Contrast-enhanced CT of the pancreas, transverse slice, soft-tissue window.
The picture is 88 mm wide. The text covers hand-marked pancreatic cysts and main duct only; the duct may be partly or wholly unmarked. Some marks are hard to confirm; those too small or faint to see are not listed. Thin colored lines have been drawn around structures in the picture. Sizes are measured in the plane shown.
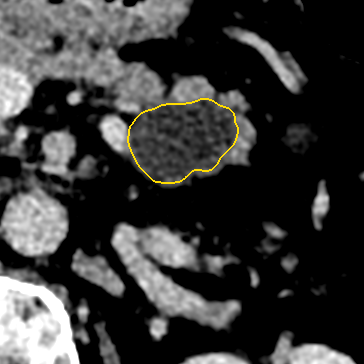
The structure outlined in yellow is a cystic lesion of the pancreas. A cyst is seen in the pancreas; it measures about 26 x 19 mm here. It measures about 5 HU.